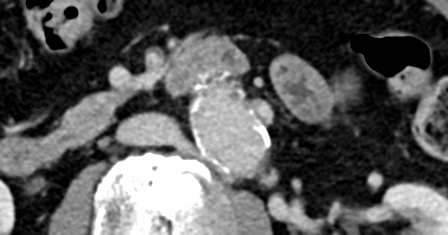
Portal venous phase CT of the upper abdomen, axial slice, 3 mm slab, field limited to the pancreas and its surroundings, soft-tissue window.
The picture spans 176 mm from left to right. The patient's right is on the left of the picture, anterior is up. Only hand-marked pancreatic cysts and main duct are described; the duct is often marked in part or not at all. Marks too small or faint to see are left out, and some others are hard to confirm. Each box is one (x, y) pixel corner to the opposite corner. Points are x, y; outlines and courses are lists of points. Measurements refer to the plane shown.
This slice does not pass through a cyst. The main duct crosses this plane, about 3 mm in diameter. Position of the main duct: (64, 137).